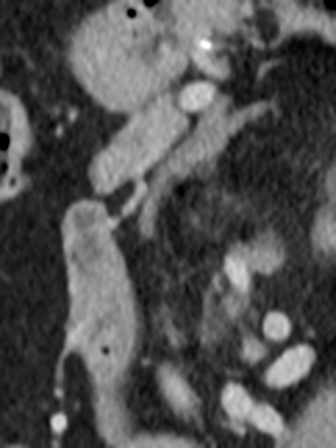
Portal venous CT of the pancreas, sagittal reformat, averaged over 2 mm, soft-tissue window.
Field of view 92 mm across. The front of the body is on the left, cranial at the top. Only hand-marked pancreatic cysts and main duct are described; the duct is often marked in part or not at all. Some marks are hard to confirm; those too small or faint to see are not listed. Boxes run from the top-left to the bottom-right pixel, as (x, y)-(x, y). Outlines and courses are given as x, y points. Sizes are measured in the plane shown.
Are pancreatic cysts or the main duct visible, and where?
No pancreatic cyst is seen on this plane. The main duct crosses this plane, about 2 mm in diameter. Position of the main duct: (137, 139).